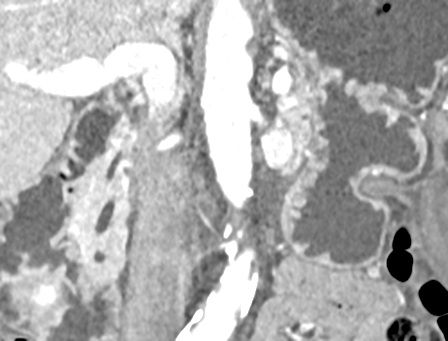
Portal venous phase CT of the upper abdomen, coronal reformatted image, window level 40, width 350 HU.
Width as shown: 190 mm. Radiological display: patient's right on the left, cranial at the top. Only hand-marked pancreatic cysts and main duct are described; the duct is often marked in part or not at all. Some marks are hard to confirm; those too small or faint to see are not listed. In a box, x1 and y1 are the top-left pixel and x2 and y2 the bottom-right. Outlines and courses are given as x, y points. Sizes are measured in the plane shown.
- Cysts: Pancreatic cyst, about 7 by 5 mm in this plane.
- Main duct: The main duct is cut in three separate segments on this plane, 2 to 6 mm in caliber.
- Position: Cyst: x1=116 y1=92 x2=131 y2=106. First duct segment at (107, 211). Position of the second duct segment: (100, 257). Third duct segment: (304, 117).
- Impression: 7 mm cyst in the pancreas. Main pancreatic duct up to about 6 mm in this view.